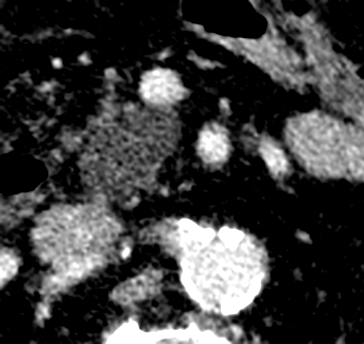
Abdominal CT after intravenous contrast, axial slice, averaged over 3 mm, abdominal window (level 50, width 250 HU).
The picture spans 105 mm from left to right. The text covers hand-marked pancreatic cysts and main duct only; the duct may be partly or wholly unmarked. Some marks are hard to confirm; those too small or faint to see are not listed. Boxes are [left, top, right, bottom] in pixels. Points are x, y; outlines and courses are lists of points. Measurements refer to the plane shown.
A cyst is seen in the pancreas; it measures about 3.2 x 2.2 cm here. It measures about 5 HU. The edge of the cyst runs through 148,109 170,113 177,119 180,125 180,135 175,150 164,165 153,174 147,186 140,190 135,197 120,200 109,199 96,192 83,177 81,161 84,145 94,133 113,121 129,113.